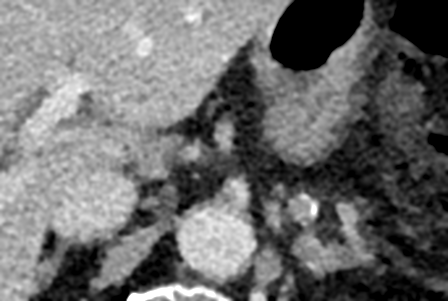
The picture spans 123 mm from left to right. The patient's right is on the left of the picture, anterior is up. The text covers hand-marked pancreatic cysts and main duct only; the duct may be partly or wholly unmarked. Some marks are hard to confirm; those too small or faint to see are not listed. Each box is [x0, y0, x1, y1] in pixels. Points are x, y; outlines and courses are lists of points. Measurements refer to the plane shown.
Abdominal CT, portal venous phase, transverse slice, field of view limited to the pancreatic region, abdominal window (level 50, width 300 HU).
Description: Pancreatic cyst, about 3 mm in this plane. Position of the cyst: (361, 225).
Conclusion: Pancreatic cyst.